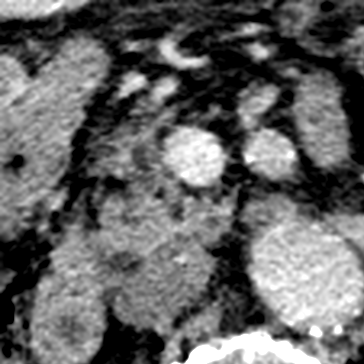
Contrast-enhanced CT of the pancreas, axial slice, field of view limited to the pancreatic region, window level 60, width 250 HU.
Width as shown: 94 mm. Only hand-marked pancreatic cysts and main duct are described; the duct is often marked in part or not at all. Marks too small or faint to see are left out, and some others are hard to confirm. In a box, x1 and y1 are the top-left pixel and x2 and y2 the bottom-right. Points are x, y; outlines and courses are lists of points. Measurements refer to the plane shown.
Pancreatic cyst, about 6 by 5 mm in this plane. Cyst: x1=117 y1=208 x2=140 y2=226.